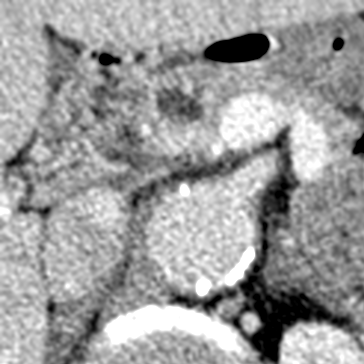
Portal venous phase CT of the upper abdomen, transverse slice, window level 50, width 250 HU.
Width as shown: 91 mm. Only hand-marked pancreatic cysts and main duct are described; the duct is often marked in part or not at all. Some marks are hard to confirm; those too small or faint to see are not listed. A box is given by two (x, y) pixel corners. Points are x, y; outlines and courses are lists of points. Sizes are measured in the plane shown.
There is a pancreatic cystic lesion, measuring about 12 x 8 mm on this slice. Its attenuation is about 10 HU; the surrounding tissue measures about 90 HU. Cyst at (156, 88)-(201, 121).